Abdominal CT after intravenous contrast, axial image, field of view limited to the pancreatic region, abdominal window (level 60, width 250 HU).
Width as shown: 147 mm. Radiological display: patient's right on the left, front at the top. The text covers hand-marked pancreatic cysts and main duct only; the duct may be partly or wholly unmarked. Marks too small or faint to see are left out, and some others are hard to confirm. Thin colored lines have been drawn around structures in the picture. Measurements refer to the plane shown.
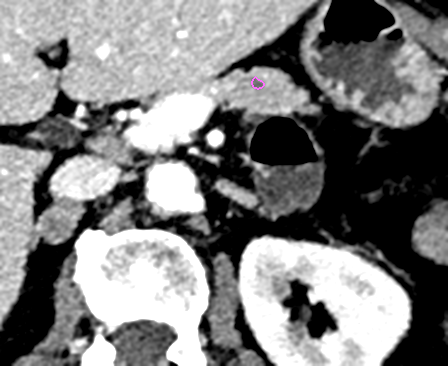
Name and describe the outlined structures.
The pink outline marks the main pancreatic duct. This slice does not pass through a cyst. The main pancreatic duct is cut across, about 2 mm wide.